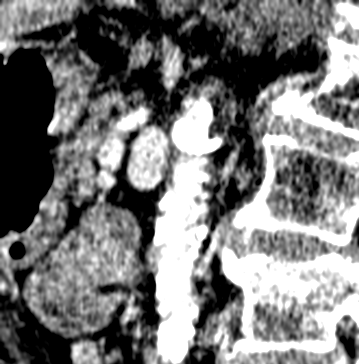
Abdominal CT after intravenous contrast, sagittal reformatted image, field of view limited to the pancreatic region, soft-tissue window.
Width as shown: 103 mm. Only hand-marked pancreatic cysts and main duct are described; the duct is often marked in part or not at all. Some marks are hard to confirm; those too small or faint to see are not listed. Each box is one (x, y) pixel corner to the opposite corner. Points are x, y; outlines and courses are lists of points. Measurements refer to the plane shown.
There is a pancreatic cyst, measuring about 8 x 3 mm on this plane. Outline of the cyst: 112,107 116,108 118,114 110,122 108,127 101,131 99,129 99,122 108,115.